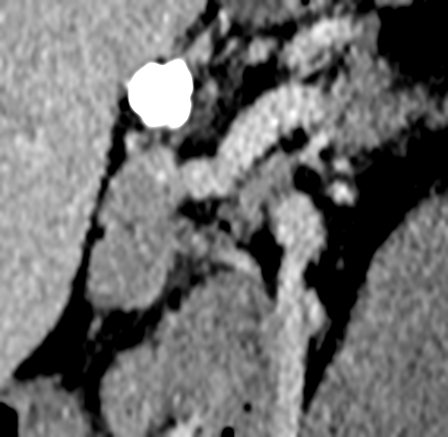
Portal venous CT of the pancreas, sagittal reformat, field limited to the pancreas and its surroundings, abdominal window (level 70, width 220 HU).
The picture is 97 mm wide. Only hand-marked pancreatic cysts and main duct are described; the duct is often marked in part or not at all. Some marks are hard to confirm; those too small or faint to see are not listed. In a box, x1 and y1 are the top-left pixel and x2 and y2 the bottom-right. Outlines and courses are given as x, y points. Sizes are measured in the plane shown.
On this image: This plane does not pass through a cyst. The main duct crosses this plane, about 2 mm wide. Main duct: (130, 226).
Impression: Main pancreatic duct up to about 2 mm in this view.